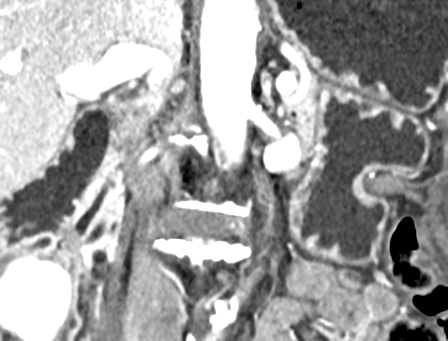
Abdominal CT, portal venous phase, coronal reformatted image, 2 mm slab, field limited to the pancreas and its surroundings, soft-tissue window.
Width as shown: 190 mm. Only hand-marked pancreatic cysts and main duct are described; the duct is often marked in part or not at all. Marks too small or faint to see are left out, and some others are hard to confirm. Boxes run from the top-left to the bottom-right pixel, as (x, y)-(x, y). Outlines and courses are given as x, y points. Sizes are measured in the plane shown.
- Cysts: No pancreatic cyst is seen on this plane.
- Main duct: The main duct is cut in two separate segments on this plane, about 6 mm in caliber.
- Position: First duct segment at (97, 232). Second duct segment at (99, 255).
- Impression: Main pancreatic duct up to about 6 mm in this view.